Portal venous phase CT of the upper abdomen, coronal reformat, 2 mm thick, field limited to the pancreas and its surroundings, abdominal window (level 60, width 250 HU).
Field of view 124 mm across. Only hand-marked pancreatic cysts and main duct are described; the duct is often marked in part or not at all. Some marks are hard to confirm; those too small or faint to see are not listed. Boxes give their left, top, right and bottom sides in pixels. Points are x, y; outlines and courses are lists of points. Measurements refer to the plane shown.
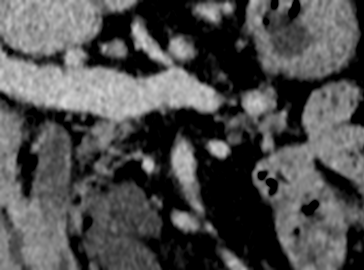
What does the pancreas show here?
There is a pancreatic cystic lesion, measuring about 3.6 x 2.4 cm on this plane. It is cut off by the edge of the picture. Its attenuation is about 5 HU. Cyst: left=81, top=185, right=159, bottom=269.